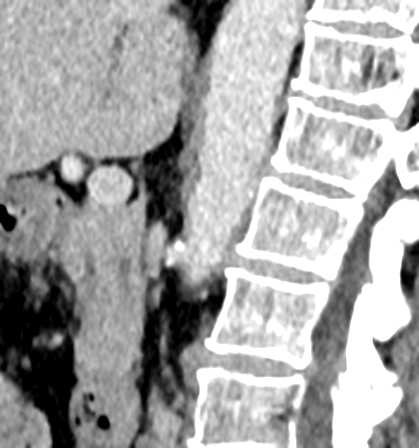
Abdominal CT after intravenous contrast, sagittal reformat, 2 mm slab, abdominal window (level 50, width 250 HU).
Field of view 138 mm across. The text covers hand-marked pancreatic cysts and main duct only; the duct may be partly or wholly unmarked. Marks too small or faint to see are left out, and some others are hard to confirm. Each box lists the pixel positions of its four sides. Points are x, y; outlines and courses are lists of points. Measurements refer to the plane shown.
FINDINGS: No pancreatic cyst is seen on this plane. The main pancreatic duct is cut across, about 2 mm wide. Position of the main duct: (89, 267).
Summary: Main pancreatic duct up to about 2 mm in this view.